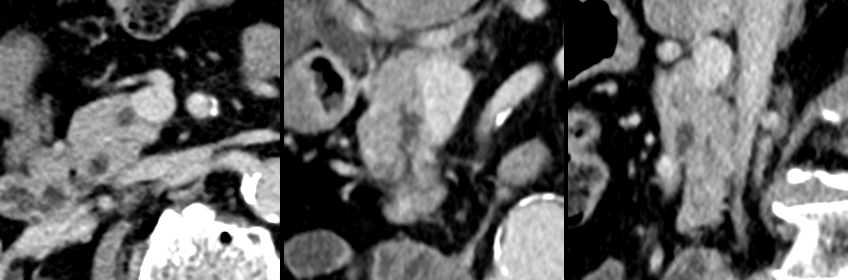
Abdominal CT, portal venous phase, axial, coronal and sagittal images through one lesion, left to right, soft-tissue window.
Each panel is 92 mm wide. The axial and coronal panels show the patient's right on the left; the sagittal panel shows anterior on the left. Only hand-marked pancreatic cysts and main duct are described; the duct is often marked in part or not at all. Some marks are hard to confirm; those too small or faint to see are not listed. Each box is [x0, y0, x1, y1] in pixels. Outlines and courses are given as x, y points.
Findings: All three panels show a cystic lesion in the pancreas. Here it spans about 8 mm from side to side, 7 mm from front to back and 15 mm from top to bottom. The main pancreatic duct is visible on the sagittal panel, about 2 mm wide. Position of the cyst on the axial panel: [116, 107, 136, 126]. Cyst on the coronal panel: [396, 104, 420, 150]. Cyst on the sagittal panel at [675, 120, 693, 154].
IMPRESSION: 15 mm cystic lesion in the pancreas.